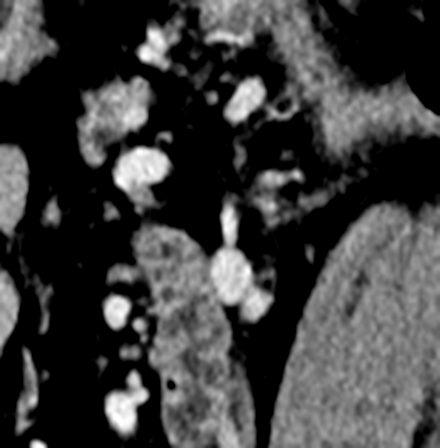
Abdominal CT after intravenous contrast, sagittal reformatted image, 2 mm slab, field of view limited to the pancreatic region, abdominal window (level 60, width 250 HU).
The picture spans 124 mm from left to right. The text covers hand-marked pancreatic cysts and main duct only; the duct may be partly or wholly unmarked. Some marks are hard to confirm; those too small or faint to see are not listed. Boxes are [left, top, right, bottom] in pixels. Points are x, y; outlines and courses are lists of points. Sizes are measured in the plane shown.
No pancreatic cyst is seen on this plane. The main duct crosses this plane, about 3 mm in caliber. Main duct at (104, 108).